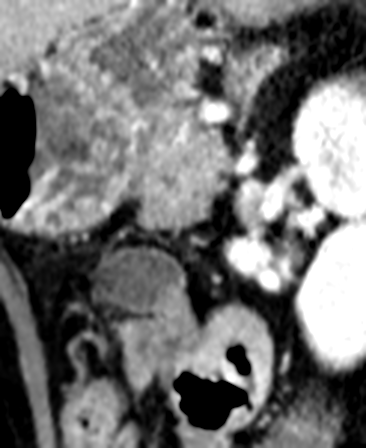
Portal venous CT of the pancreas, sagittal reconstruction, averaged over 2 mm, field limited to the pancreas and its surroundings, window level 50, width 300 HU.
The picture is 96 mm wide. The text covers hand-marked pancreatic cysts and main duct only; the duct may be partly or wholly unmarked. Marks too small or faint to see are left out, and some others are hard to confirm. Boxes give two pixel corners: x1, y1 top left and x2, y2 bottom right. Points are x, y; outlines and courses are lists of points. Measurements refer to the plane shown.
On this image: No pancreatic cyst is seen on this plane. The main pancreatic duct is cut across, about 3 mm in diameter. Main duct at (167, 180).
IMPRESSION: Main duct up to about 3 mm wide where seen.